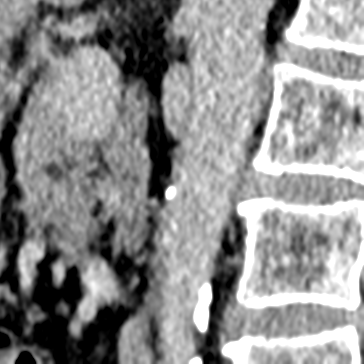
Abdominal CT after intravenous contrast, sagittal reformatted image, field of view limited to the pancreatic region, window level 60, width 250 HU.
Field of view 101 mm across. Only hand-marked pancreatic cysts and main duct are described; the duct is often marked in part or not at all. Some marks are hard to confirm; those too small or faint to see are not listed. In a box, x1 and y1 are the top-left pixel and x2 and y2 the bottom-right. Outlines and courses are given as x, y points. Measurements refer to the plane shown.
A cyst is seen in the pancreas; it measures about 4 mm here. The main duct crosses this plane, about 4 mm wide. Position of the cyst: (129, 178). Main duct: (53, 172).